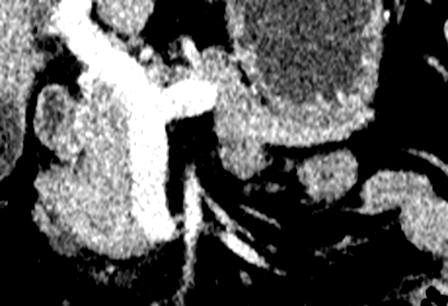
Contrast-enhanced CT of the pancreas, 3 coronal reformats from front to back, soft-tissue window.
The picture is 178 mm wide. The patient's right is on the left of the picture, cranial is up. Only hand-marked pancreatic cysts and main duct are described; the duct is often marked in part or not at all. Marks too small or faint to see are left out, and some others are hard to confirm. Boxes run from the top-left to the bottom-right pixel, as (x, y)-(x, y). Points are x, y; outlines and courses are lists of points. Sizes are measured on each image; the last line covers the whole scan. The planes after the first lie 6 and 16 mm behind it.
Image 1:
There is a pancreatic cyst, measuring about 12 by 11 mm on this plane. Cyst at (53, 230)-(82, 258).
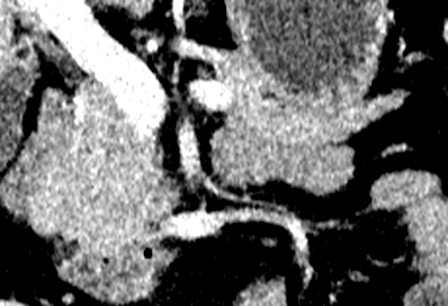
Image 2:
Pancreatic cyst, about 5 mm in this plane. Cyst: (65, 241)-(77, 248).
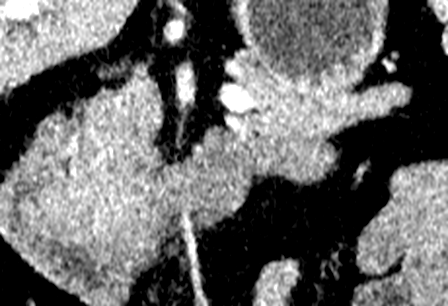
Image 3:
This plane does not pass through a cyst. The main pancreatic duct is cut across, about 3 mm wide. Position of the main duct: (110, 168).
Conclusion: Pancreatic cyst, up to 14 mm.